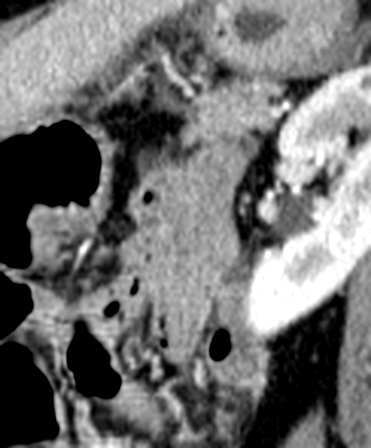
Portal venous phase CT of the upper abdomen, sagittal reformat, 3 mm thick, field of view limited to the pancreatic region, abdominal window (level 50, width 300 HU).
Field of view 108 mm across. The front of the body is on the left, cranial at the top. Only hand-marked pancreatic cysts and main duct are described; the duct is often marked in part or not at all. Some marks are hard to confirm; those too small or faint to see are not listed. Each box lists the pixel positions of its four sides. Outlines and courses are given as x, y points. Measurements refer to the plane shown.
This plane does not pass through a cyst. The main pancreatic duct is cut across, about 3 mm in caliber. Position of the main duct: (244, 98).